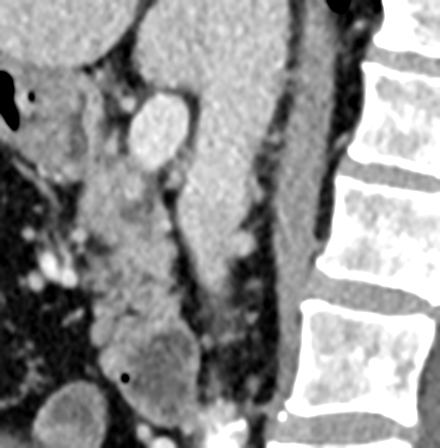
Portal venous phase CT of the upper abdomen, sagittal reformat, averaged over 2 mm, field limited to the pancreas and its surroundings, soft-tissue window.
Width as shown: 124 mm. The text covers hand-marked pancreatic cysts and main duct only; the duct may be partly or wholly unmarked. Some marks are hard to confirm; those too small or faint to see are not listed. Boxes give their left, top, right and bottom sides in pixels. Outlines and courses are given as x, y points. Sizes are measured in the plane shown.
{"cysts": "Pancreatic cyst, about 1.3 x 1.1 cm in this plane.", "measurements": "Its attenuation is about 30 HU; the surrounding tissue measures about 90 HU.", "position": "The edge of the cyst runs through (146, 192) (154, 197) (156, 205) (149, 218) (152, 228) (149, 233) (143, 234) (134, 225) (125, 221) (117, 209) (117, 200) (121, 196) (135, 199).", "impression": "Cyst in the pancreas."}